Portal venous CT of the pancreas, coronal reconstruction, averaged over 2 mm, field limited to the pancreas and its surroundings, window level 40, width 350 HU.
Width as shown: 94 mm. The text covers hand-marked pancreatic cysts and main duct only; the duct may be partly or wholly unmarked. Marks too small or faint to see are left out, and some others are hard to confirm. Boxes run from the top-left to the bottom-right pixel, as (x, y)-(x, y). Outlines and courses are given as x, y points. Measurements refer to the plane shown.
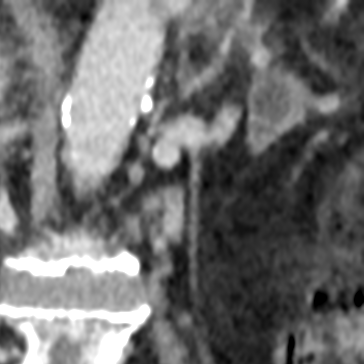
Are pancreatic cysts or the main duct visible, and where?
Pancreatic cyst, about 1.4 x 1.0 cm in this plane. Its attenuation is about 5 HU. Outline of the cyst: (268, 74) (284, 84) (288, 94) (288, 109) (279, 122) (267, 124) (260, 128) (259, 121) (250, 106) (249, 98) (257, 80).